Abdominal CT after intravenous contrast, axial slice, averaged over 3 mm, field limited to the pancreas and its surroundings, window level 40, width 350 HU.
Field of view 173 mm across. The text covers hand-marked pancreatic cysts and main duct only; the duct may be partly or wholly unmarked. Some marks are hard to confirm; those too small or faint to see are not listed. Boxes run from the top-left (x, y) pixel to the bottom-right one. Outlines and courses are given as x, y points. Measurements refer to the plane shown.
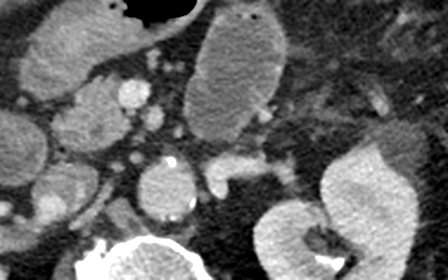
FINDINGS: No pancreatic cyst is seen on this slice. The main duct crosses this plane, about 3 mm in diameter. Main duct: (97, 131).
Conclusion: Main pancreatic duct up to about 3 mm in this view.